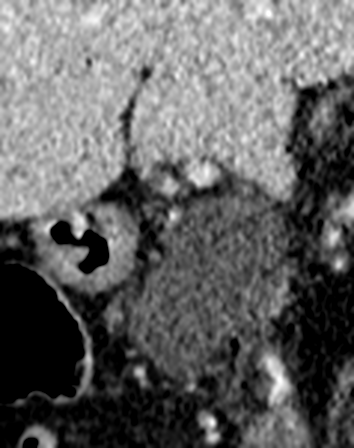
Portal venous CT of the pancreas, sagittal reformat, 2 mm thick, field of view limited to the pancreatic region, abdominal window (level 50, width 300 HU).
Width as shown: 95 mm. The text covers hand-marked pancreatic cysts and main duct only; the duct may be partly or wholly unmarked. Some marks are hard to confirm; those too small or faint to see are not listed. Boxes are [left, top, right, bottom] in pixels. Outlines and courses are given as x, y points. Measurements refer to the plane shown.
This plane shows a cyst in the pancreas, about 52 by 31 mm. It measures about 0 HU. The edge of the cyst runs through 225,200 261,206 279,216 282,229 268,241 280,248 276,261 285,278 266,294 245,305 245,315 239,330 225,338 200,372 177,376 157,365 138,347 129,323 129,309 139,299 147,279 167,266 161,253 162,236 190,214 208,211.